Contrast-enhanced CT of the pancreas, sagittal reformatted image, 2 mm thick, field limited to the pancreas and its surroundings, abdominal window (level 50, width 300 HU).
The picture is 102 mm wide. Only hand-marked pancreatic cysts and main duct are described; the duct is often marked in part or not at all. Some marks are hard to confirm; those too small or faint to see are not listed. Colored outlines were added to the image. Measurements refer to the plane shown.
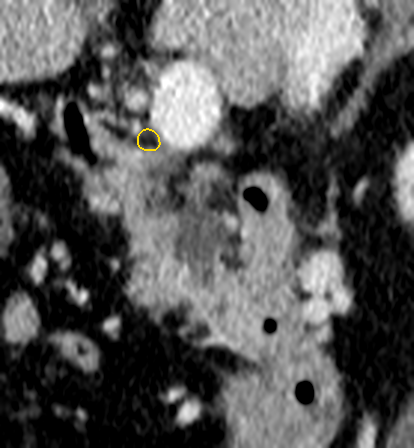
{"outlines": "The yellow outline marks a pancreatic cyst.", "cysts": "This plane shows a cystic lesion in the pancreas, about 5 mm.", "impression": "Cystic lesion in the pancreas."}